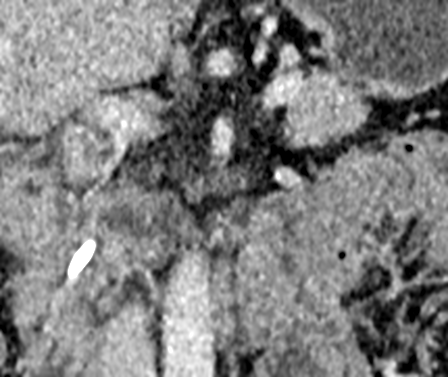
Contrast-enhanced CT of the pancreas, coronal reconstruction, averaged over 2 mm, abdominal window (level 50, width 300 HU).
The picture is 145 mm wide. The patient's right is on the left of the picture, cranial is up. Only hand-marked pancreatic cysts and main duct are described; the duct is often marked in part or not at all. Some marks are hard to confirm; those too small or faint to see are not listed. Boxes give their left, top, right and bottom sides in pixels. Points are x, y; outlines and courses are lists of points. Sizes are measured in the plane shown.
{"cysts": "A single pancreatic lesion appears as two separate cystic areas that join on other planes. They are listed from left to right on the picture. The first measures about 1.7 x 1.0 cm. The second is about 9 x 8 mm. The first and second lie within 3 mm of each other; together they span about 26 x 12 mm.", "measurements": "The attenuation of the first is about 20 HU; the surrounding tissue measures about 75 HU. The first comes within 1 mm of the main duct here. The attenuation of the second is about 15 HU. The second comes within 1 mm of the main duct here.", "main duct": "The main duct is cut in two separate segments on this plane, 2 to 4 mm in diameter.", "position": "Outline of the first part: (117, 202) (128, 205) (133, 211) (142, 217) (143, 224) (151, 230) (150, 233) (142, 235) (136, 239) (127, 231) (110, 230) (103, 222) (101, 214) (109, 210). The edge of the second part runs through (163, 207) (168, 208) (179, 220) (178, 224) (172, 227) (173, 231) (171, 233) (163, 232) (151, 221) (152, 216). Course of the first duct segment: (150, 224) (174, 234) (179, 216) (158, 210). Position of the second duct segment: (332, 108).", "impression": "Pancreatic cystic lesion. Main duct up to about 4 mm wide where seen."}